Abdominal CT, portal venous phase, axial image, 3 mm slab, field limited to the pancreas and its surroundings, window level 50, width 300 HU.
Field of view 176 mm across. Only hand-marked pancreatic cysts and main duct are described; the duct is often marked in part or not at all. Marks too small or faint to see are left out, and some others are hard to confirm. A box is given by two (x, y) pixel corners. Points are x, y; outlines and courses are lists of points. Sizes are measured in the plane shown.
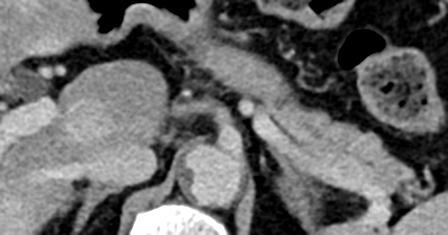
No pancreatic cyst is seen on this slice. The main pancreatic duct meets this plane in two places, about 2 mm in diameter. The first duct segment runs through (307, 124) (319, 136). Second duct segment: (365, 162).